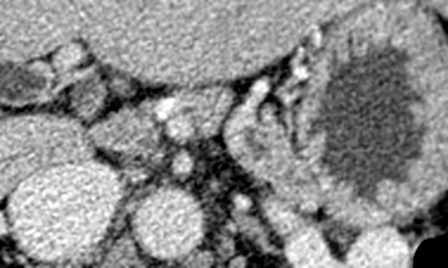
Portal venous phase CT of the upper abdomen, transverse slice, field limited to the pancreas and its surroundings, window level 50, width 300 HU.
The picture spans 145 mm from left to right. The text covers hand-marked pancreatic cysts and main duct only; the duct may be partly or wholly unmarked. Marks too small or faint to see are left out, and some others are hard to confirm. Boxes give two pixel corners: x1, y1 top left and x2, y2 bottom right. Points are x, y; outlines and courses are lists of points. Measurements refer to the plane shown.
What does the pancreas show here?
No pancreatic cyst is seen on this slice. The main pancreatic duct meets this plane in two places, about 3 mm wide. The first duct segment runs through 248,134 259,148. Second duct segment: (291, 178).